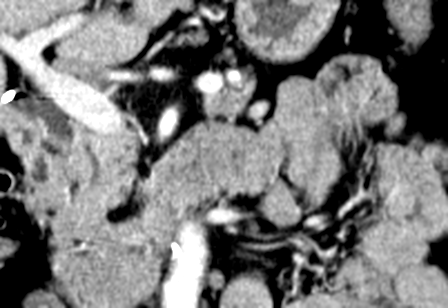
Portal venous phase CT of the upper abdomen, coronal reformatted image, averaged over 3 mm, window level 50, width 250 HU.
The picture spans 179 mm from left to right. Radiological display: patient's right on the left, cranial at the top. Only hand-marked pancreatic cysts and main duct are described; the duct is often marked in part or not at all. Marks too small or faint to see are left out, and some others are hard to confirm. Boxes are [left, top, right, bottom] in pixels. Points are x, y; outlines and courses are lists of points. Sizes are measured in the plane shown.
Description: The main pancreatic duct meets this plane in three places, about 3 mm in diameter. First duct segment: (88, 148). Position of the second duct segment: (93, 159). Third duct segment at (96, 176).
Impression: Main pancreatic duct up to about 3 mm in this view.